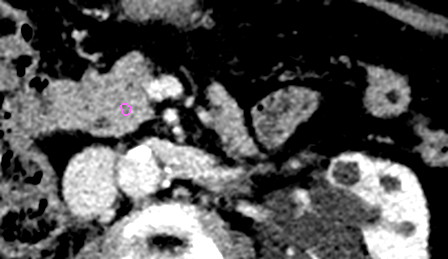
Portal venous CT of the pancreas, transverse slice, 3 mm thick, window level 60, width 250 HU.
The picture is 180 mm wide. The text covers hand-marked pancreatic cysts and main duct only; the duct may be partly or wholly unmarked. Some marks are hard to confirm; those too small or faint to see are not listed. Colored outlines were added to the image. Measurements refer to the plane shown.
Description: The pink outline marks the main pancreatic duct. This slice does not pass through a cyst. The main duct crosses this plane, about 3 mm in diameter.
Conclusion: Main duct up to about 3 mm wide where seen.